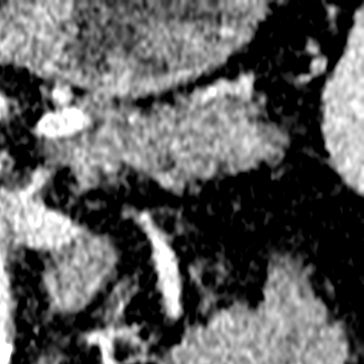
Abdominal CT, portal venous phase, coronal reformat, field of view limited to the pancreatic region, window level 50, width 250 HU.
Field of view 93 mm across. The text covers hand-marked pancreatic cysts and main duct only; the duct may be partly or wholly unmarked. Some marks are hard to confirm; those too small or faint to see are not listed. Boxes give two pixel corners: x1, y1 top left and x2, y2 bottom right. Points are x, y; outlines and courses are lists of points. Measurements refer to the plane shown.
Findings: This plane shows two cystic lesions in the pancreas. They are listed from left to right on the picture. The first measures about 5 mm. The second is about 3 mm. First cyst at (166, 162). Second cyst: (212, 118).
IMPRESSION: Two cystic lesions of the pancreas on this image.